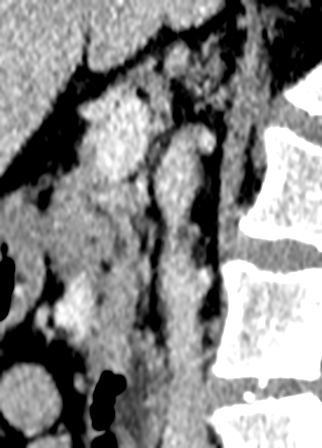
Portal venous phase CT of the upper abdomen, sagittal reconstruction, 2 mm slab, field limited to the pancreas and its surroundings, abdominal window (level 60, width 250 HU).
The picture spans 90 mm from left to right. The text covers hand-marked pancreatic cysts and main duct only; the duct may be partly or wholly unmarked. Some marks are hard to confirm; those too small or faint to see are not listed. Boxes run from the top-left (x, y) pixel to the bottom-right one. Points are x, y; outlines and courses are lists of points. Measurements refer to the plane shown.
On this image: There is a pancreatic cyst, measuring about 7 x 5 mm on this plane. The distance from it to the main pancreatic duct is about 4 mm. The main duct is cut in two separate segments on this plane, about 4 mm in diameter. Position of the cyst: (132, 214) to (154, 235). First duct segment at (99, 210). Second duct segment at (119, 245).
IMPRESSION: 7 mm cyst in the pancreas. Main pancreatic duct up to about 4 mm in this view.